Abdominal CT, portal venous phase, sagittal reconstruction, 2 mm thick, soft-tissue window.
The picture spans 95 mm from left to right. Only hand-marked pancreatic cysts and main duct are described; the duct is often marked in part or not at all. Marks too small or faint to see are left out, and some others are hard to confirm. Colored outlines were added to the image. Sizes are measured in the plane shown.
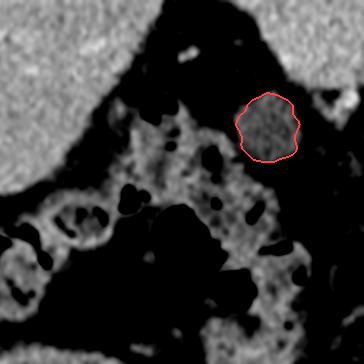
The red outline marks a pancreatic cyst. A cystic lesion is seen in the pancreas; it measures about 18 x 15 mm here. It measures about 5 HU.